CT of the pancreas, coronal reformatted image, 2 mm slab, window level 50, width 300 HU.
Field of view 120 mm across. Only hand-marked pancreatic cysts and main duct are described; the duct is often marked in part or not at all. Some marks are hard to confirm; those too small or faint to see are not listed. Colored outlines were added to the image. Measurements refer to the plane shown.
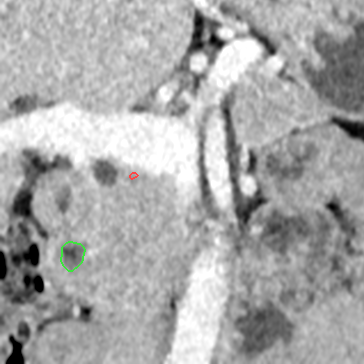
The green outline marks a pancreatic cyst. The structure outlined in red is the main pancreatic duct. There is a pancreatic cyst, measuring about 9 x 7 mm on this plane. It measures about 15 HU.